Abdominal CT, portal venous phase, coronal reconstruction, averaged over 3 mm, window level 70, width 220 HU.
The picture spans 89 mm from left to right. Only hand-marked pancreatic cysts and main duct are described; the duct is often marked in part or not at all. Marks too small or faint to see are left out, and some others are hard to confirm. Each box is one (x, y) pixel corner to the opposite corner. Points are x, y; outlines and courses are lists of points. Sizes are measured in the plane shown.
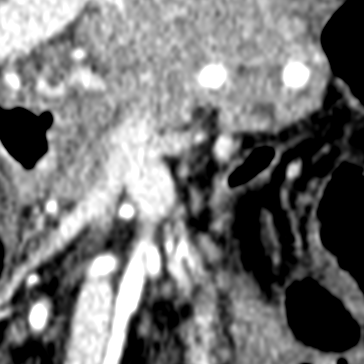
FINDINGS: There is a pancreatic cyst, measuring about 8 x 6 mm on this plane. The main pancreatic duct meets this plane in two places, about 3 mm in caliber. Cyst: (192, 106) to (218, 130). The first duct segment runs through 101,130 117,115. Second duct segment at (302, 93).
Summary: Cyst in the pancreas. Main duct up to about 3 mm wide where seen.